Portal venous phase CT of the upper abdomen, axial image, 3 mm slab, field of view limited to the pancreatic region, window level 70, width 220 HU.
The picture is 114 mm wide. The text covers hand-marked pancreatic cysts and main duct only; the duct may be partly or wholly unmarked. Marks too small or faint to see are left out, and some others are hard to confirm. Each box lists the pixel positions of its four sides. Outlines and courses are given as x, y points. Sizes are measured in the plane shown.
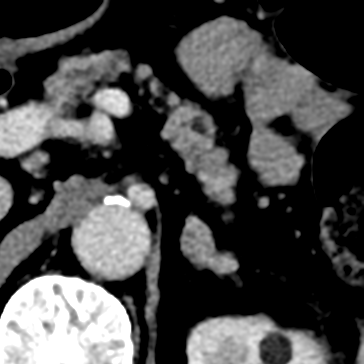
- Cysts: Pancreatic cyst, about 6 x 5 mm in this plane.
- Main duct: The main duct crosses this plane, about 3 mm in caliber.
- Position: Cyst: left=190, top=116, right=205, bottom=133. Position of the main duct: (78, 72).
- Impression: Pancreatic cyst. Main pancreatic duct up to about 3 mm in this view.